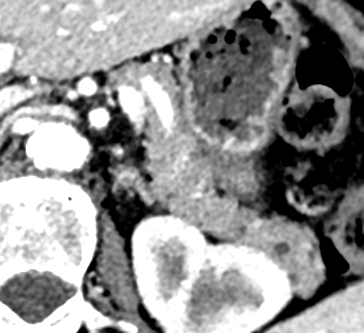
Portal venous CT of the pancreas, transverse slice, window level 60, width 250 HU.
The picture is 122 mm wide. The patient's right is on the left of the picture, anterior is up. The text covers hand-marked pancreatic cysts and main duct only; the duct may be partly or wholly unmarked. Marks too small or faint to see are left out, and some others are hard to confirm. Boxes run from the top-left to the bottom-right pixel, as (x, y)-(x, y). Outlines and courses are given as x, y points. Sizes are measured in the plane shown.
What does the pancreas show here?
Pancreatic cystic lesion, about 5 mm in this plane. Position of the cyst: (282, 248).